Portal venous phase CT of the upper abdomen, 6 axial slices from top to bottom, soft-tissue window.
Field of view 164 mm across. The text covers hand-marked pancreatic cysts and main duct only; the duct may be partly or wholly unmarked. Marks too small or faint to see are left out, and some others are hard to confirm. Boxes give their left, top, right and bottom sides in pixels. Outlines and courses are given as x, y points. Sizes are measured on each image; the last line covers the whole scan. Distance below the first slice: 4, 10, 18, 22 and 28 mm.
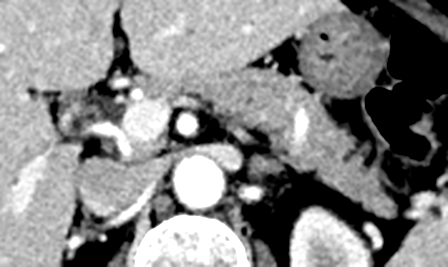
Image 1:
This slice does not pass through a cyst. The main pancreatic duct meets this plane in two places, about 2 mm in diameter. First duct segment at (251, 83). Position of the second duct segment: (327, 148).
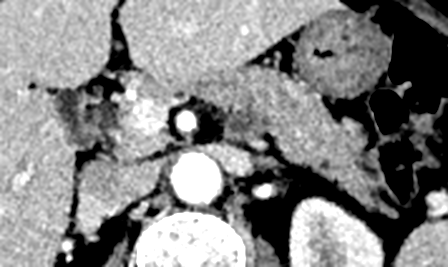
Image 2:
No pancreatic cyst is seen on this slice. The main pancreatic duct meets this plane in four places, about 3 mm wide. The first duct segment runs through (200, 83) (233, 84). Position of the second duct segment: (281, 92). Position of the third duct segment: (294, 105). Position of the fourth duct segment: (319, 140).
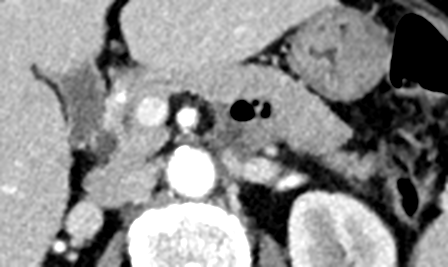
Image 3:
A cystic lesion is seen in the pancreas; it measures about 4 mm here. The main pancreatic duct meets this plane in two places, 2 to 4 mm in caliber. Cyst: (137, 67). Position of the first duct segment: (126, 118). Second duct segment: (166, 82).
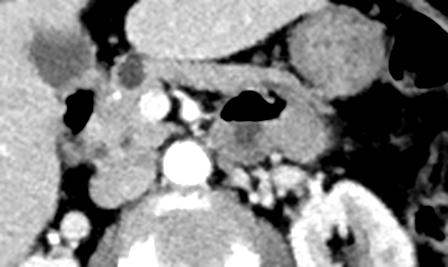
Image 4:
Pancreatic cystic lesion, about 1.4 x 1.0 cm in this plane. The main duct crosses this plane, about 4 mm in caliber. Cyst: left=118, top=54, right=144, bottom=88. Main duct at (126, 141).
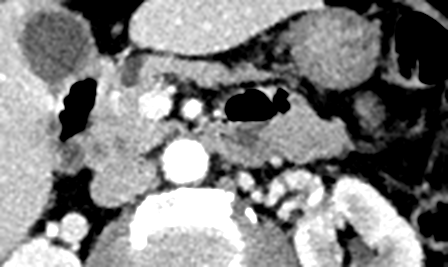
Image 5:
There is a pancreatic cystic lesion, measuring about 13 by 8 mm on this slice. The main pancreatic duct is cut across, about 4 mm wide. Cyst at left=120, top=56, right=143, bottom=86. Main duct: (120, 142).
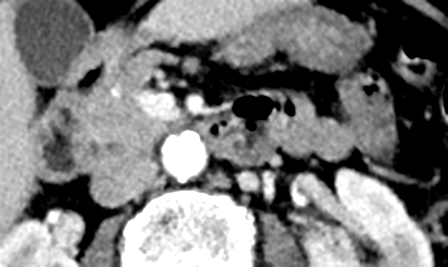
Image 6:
The main pancreatic duct is cut across, about 3 mm in caliber. Main duct at (109, 146).
Summary: One cystic lesion in the pancreas, 17 mm. The main duct measures up to about 4 mm.